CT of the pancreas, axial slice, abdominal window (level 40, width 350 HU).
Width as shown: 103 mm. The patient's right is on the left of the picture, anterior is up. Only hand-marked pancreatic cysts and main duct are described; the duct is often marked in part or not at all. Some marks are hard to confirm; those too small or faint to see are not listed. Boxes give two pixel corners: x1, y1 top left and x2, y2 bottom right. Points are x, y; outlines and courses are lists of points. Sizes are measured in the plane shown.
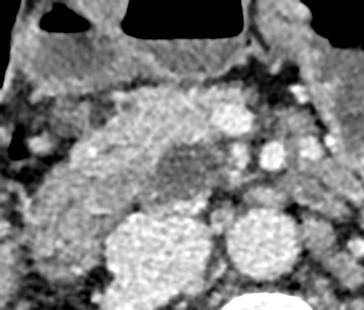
Description: Pancreatic cyst, about 21 x 15 mm in this plane. It measures about 10 HU, against about 100 HU in the tissue around it. The main pancreatic duct is cut across, about 3 mm in diameter. Position of the cyst: x1=148 y1=143 x2=219 y2=202. Main duct at (110, 148).
Impression: Pancreatic cyst. Main duct up to about 3 mm wide where seen.